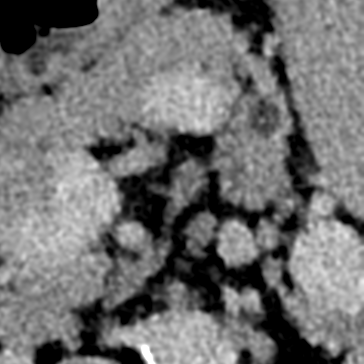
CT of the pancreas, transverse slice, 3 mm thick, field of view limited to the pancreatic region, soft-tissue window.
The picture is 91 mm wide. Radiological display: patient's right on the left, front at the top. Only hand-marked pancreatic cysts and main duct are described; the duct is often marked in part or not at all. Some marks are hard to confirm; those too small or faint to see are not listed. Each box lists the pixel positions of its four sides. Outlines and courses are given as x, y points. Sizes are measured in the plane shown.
- Cysts: Pancreatic cystic lesion, about 10 by 9 mm in this plane.
- Measurements: It measures about 10 HU.
- Main duct: The main duct crosses this plane, about 2 mm wide.
- Position: Position of the cyst: left=247, top=99, right=282, bottom=137. Main duct: (42, 146).
- Impression: Cystic lesion in the pancreas. Main duct up to about 2 mm wide where seen.